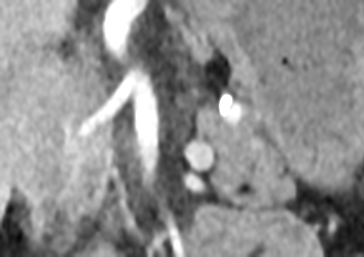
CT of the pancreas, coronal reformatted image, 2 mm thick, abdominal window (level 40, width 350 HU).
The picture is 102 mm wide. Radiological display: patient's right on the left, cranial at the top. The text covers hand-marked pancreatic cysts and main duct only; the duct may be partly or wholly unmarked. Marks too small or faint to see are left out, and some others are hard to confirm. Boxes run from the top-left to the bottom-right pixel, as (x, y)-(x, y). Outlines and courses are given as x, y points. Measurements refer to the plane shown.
The main pancreatic duct is cut across, about 3 mm wide. Main duct: (251, 163).